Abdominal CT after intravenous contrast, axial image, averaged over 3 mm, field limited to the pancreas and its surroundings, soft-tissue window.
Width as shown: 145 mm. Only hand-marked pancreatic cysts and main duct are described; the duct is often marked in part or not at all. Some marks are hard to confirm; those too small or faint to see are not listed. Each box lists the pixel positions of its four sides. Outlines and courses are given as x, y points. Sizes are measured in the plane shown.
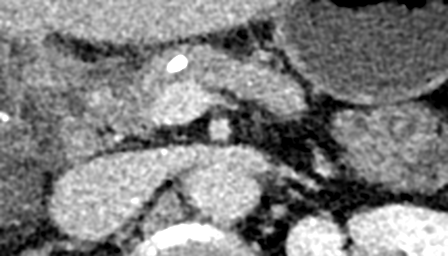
Description: This slice does not pass through a cyst. A 6 mm stretch of the main pancreatic duct lies in the plane, about 2 mm in caliber. The main duct runs through (207, 68) (217, 69).
Summary: Main pancreatic duct up to about 2 mm in this view.